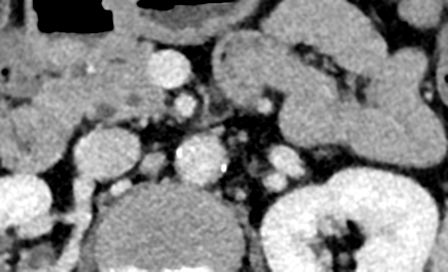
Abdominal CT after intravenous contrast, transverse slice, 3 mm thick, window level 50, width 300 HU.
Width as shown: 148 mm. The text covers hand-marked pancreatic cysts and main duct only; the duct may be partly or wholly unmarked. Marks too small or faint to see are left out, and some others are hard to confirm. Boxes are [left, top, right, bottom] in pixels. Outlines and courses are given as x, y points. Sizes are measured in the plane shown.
On this image: No pancreatic cyst is seen on this slice. The main pancreatic duct is cut across, about 4 mm in caliber. Main duct: (133, 99).
Conclusion: Main duct up to about 4 mm wide where seen.